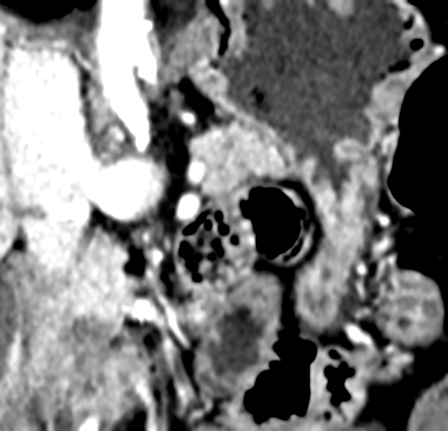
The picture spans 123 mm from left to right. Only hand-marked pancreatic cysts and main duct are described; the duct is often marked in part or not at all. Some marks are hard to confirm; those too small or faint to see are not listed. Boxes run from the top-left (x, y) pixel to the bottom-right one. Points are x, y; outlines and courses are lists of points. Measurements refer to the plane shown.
Contrast-enhanced CT of the pancreas, coronal reformatted image, 2 mm slab, window level 70, width 220 HU.
No pancreatic cyst is seen on this plane. The main duct crosses this plane, about 2 mm in caliber. Main duct at (229, 145).